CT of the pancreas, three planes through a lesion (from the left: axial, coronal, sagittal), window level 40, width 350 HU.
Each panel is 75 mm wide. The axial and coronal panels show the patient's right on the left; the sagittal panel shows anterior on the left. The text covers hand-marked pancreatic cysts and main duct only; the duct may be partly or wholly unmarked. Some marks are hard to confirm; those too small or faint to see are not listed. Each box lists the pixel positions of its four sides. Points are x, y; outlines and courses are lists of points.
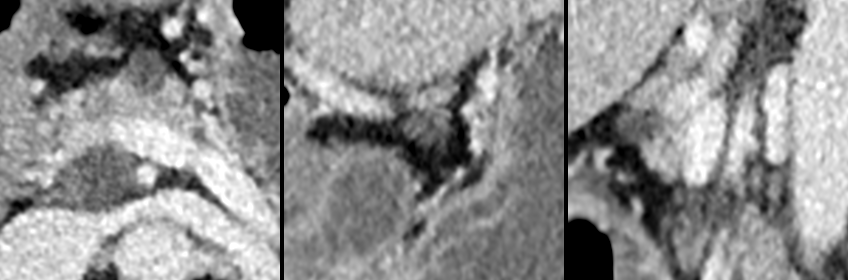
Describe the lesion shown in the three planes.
The three planes cross in a pancreatic cystic lesion. Here it spans about 12 mm from side to side, 14 mm from front to back and 11 mm from top to bottom. The panels also cut one other cystic lesion. The attenuation of the central lesion is about 0 HU. Cyst on the axial panel at left=123, top=46, right=165, bottom=94. Cyst on the coronal panel: left=405, top=109, right=448, bottom=147. Cyst on the sagittal panel at left=614, top=107, right=665, bottom=147.